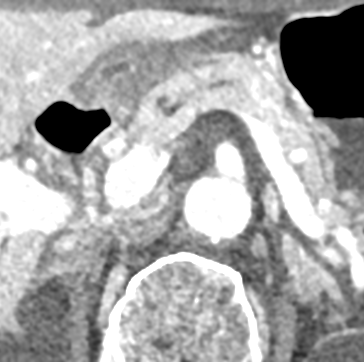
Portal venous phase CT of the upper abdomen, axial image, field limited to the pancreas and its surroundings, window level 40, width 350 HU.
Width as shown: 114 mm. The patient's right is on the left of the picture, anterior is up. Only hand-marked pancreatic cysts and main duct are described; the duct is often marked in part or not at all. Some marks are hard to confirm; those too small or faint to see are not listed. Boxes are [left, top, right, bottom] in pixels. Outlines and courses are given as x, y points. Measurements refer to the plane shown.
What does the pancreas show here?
Pancreatic cystic lesion, about 4 mm in this plane. The main duct is cut in two separate segments on this slice, about 3 mm in diameter. Cyst at (160, 101). First duct segment: (169, 110). The second duct segment runs through 213,86 223,84.